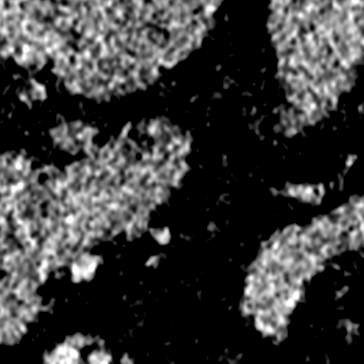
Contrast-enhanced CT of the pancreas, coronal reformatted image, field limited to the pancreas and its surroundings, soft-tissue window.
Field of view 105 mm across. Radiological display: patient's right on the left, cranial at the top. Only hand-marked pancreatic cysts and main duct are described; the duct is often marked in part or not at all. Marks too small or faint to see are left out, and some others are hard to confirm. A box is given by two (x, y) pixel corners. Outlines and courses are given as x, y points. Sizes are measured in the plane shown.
Description: Pancreatic cystic lesion, about 9 x 6 mm in this plane. Its attenuation is about 10 HU; the surrounding tissue measures about 50 HU. Outline of the cyst: (131, 134) (144, 137) (149, 142) (150, 147) (140, 155) (132, 155) (124, 151) (120, 146) (124, 139).
Impression: Pancreatic cystic lesion, up to 9 mm.